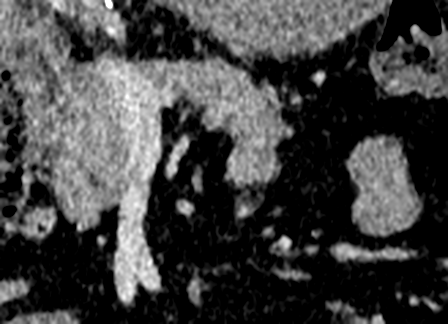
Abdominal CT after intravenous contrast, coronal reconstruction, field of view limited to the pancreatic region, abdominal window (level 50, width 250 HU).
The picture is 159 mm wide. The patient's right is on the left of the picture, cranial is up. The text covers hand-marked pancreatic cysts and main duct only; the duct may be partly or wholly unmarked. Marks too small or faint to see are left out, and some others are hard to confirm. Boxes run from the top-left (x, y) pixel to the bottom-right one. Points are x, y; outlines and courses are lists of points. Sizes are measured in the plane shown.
{"cysts": "This plane shows a cystic lesion in the pancreas, about 5 mm.", "position": "Cyst: (88, 174) to (98, 187).", "impression": "5 mm cystic lesion in the pancreas."}